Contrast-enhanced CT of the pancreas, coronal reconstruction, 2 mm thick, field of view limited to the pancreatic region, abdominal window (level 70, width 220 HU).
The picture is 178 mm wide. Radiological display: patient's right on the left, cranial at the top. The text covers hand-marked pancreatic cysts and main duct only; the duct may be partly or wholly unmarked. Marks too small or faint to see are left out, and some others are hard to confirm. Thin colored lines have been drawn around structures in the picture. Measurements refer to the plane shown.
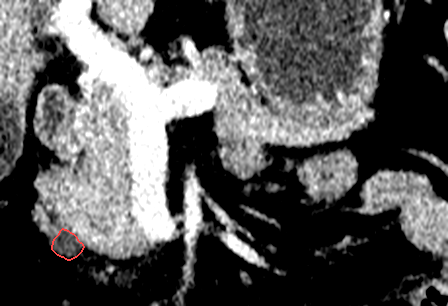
The red outline marks a pancreatic cyst. A cystic lesion is seen in the pancreas; it measures about 12 by 11 mm here. Its attenuation is about 35 HU.